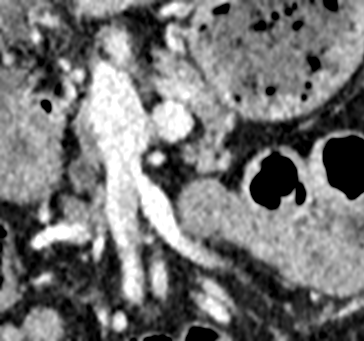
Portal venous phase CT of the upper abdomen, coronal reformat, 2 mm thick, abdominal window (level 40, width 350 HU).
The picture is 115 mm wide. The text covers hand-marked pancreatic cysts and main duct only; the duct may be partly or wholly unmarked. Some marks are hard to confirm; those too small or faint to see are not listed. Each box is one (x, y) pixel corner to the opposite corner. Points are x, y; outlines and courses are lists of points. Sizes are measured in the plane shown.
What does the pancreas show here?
This plane shows a cyst in the pancreas, about 6 mm. Position of the cyst: (72, 161) to (90, 178).